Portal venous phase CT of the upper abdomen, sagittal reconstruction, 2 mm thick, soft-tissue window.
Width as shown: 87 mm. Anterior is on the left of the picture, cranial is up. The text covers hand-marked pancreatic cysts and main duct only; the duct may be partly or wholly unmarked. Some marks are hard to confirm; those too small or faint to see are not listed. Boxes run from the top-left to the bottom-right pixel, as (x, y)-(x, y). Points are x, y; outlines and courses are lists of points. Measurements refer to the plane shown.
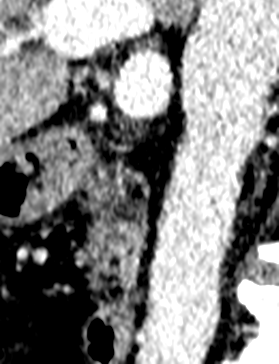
FINDINGS: This plane shows a cystic lesion in the pancreas, about 11 x 7 mm. Outline of the cyst: (123, 201) (131, 202) (126, 206) (126, 212) (128, 214) (140, 215) (142, 218) (141, 220) (139, 222) (131, 223) (123, 220) (113, 225) (110, 224) (109, 220) (112, 210) (119, 207).
IMPRESSION: Pancreatic cystic lesion.